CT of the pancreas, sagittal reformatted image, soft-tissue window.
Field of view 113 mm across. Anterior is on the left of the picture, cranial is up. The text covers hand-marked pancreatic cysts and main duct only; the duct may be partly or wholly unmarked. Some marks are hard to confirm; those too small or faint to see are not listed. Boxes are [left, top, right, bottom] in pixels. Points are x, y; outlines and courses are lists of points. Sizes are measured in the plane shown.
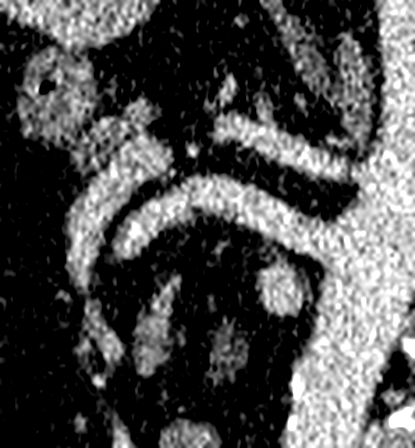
Pancreatic cyst, about 1.9 x 1.3 cm in this plane. It measures about 5 HU. Position of the cyst: [204, 318, 251, 387].